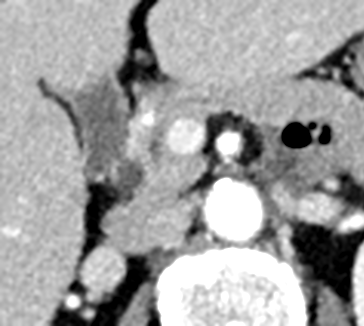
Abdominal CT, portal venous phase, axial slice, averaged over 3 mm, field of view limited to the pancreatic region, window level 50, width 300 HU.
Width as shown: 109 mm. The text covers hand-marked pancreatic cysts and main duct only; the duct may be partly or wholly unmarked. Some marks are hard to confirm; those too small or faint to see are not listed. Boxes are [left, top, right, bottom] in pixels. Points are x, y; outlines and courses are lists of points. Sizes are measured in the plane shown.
This slice shows a cystic lesion in the pancreas, about 4 mm. The main duct is cut in two separate segments on this slice, 2 to 4 mm in caliber. Cyst: (167, 82). First duct segment at (153, 147). Second duct segment at (202, 101).